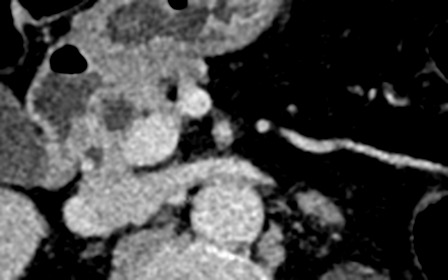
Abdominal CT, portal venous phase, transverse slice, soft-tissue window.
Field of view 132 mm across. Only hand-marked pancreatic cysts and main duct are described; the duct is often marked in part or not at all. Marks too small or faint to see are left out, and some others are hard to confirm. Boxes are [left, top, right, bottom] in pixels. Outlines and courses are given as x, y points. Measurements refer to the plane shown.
FINDINGS: There is a pancreatic cystic lesion, measuring about 10 mm on this slice. Its attenuation is about 10 HU; the surrounding tissue measures about 80 HU. Position of the cyst: [101, 98, 132, 131].
Summary: Pancreatic cystic lesion.